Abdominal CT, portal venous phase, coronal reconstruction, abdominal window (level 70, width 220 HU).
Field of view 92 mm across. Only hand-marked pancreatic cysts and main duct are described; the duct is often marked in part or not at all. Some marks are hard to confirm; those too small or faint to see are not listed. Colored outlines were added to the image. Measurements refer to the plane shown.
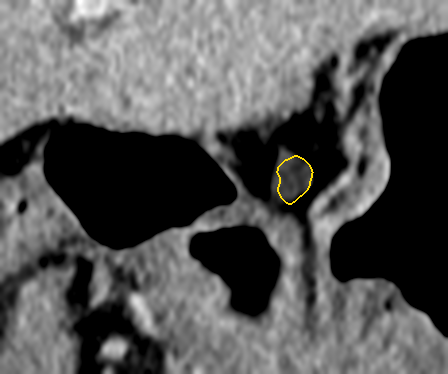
Findings: The structure outlined in yellow is a cystic lesion of the pancreas. Pancreatic cyst, about 10 x 7 mm in this plane. Its attenuation is about 10 HU.
IMPRESSION: Pancreatic cyst, up to 10 mm.